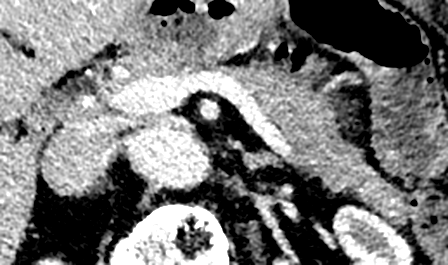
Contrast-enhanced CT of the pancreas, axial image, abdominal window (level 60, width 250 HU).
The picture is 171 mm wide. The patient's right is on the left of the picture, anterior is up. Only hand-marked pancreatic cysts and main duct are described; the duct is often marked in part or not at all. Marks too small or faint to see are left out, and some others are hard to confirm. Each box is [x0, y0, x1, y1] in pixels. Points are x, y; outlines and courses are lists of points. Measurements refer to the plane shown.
Findings: No pancreatic cyst is seen on this slice. The main duct is cut in two separate segments on this slice, about 3 mm in caliber. First duct segment: (292, 108). The second duct segment runs through 305,130 312,137.
IMPRESSION: Main duct up to about 3 mm wide where seen.